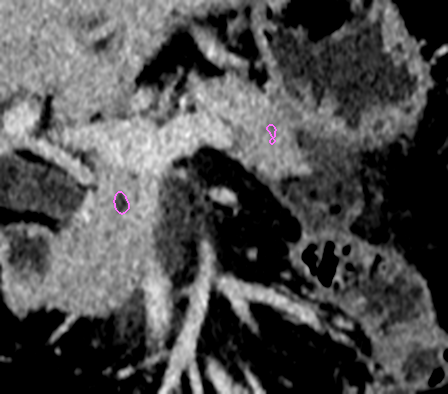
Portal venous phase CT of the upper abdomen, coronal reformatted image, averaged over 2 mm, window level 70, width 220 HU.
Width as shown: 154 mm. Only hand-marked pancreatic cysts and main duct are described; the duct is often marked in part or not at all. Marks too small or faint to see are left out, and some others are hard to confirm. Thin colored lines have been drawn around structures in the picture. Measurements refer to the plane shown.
- Outlines: The pink outline marks the main pancreatic duct.
- Cysts: This plane does not pass through a cyst.
- Main duct: The main pancreatic duct meets this plane in two places, 2 to 4 mm in caliber.
- Impression: Main duct up to about 4 mm wide where seen.